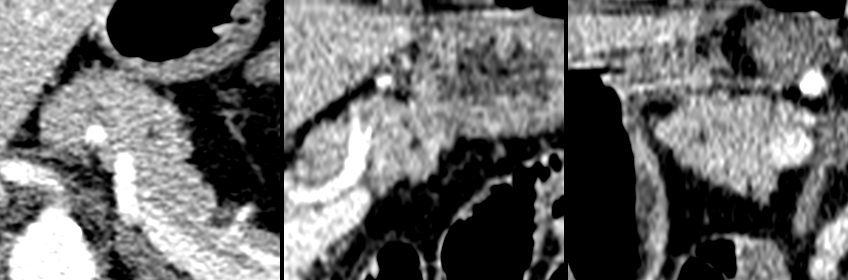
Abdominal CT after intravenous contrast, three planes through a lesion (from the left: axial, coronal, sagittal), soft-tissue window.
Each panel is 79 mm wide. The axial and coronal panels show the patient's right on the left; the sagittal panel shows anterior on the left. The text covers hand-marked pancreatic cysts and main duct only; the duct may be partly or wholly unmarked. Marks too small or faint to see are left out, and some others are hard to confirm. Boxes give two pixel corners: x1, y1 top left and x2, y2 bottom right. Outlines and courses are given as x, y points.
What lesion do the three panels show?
All three panels show a cyst in the pancreas. Dimensions on these planes: 4 (transverse) x 3 (AP) x 5 (craniocaudal) mm. Cyst on the axial panel at (151, 132). Position of the cyst on the coronal panel: x1=409 y1=135 x2=422 y2=152. Cyst on the sagittal panel at (701, 139).